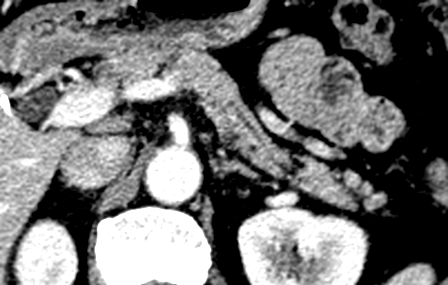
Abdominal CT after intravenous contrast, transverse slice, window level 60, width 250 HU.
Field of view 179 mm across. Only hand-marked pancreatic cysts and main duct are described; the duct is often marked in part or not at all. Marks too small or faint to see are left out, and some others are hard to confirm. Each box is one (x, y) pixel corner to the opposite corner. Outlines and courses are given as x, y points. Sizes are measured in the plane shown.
Description: Two pancreatic cysts are seen on this slice. From left to right on the picture: The first is about 4 mm. The second measures about 3 mm. The main duct is cut in two separate segments on this slice, about 3 mm wide. First cyst: (172, 59). Second cyst: (252, 147). First duct segment at (109, 74). The second duct segment runs through 231,104 245,121 258,138.
IMPRESSION: Two pancreatic cysts in this view. Main duct up to about 3 mm wide where seen.